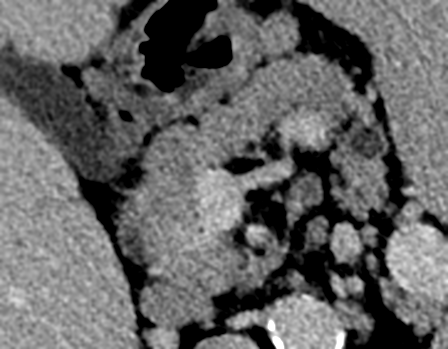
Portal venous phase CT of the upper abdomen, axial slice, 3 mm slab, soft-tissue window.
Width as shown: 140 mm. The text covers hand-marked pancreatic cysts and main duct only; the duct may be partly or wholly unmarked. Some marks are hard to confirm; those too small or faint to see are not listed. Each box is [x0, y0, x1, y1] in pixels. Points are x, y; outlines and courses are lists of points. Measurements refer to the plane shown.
Pancreatic cystic lesion, about 11 by 10 mm in this plane. It measures about 15 HU, against about 40 HU in the tissue around it. The main duct crosses this plane, about 2 mm in caliber. Outline of the cyst: 361,127 375,129 383,143 381,151 369,159 355,153 349,145 351,134. Main duct: (187, 168).